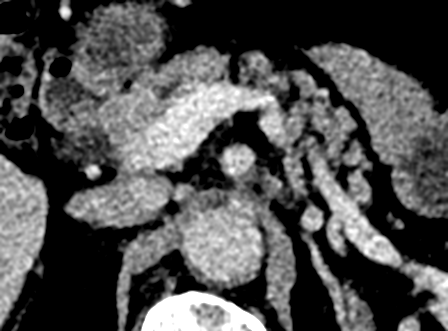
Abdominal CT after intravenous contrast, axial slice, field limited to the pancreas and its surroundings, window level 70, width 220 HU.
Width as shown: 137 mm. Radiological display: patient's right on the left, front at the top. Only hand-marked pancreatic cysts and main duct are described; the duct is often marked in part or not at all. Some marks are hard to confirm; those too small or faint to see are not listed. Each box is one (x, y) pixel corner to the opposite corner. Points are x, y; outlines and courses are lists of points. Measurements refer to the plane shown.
- Cysts: This slice does not pass through a cyst.
- Main duct: The main duct crosses this plane, about 4 mm in caliber.
- Position: Position of the main duct: (165, 92).
- Impression: Main duct up to about 4 mm wide where seen.